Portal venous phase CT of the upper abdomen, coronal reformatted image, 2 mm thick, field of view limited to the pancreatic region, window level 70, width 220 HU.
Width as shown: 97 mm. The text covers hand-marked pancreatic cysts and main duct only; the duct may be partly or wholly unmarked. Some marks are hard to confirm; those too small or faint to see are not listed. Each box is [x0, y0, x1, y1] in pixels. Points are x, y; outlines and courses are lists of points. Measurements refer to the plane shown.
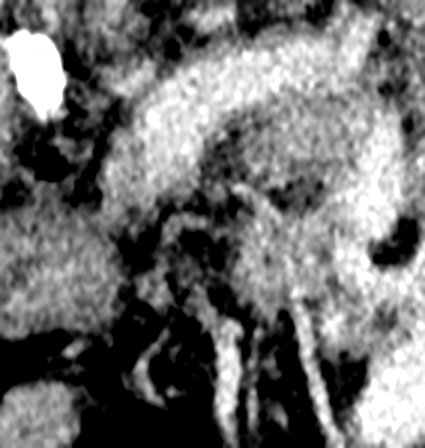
FINDINGS: A cystic lesion is seen in the pancreas; it measures about 7 x 6 mm here. Cyst: [120, 201, 151, 227].
Summary: Pancreatic cystic lesion.